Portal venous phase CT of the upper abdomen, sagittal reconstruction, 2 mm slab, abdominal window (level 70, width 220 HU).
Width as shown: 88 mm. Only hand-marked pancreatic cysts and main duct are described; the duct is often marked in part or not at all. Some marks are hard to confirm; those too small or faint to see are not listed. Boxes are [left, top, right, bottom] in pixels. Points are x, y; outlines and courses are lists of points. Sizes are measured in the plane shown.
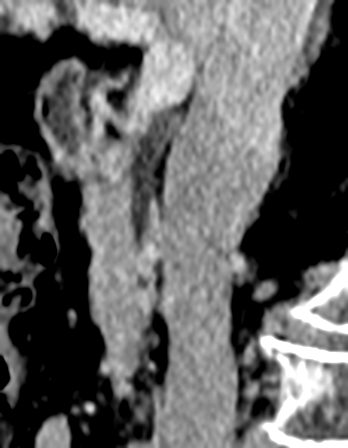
{"cysts": "No pancreatic cyst is seen on this plane.", "main duct": "The main pancreatic duct is cut across, about 2 mm wide.", "position": "Position of the main duct: (141, 282).", "impression": "Main duct up to about 2 mm wide where seen."}